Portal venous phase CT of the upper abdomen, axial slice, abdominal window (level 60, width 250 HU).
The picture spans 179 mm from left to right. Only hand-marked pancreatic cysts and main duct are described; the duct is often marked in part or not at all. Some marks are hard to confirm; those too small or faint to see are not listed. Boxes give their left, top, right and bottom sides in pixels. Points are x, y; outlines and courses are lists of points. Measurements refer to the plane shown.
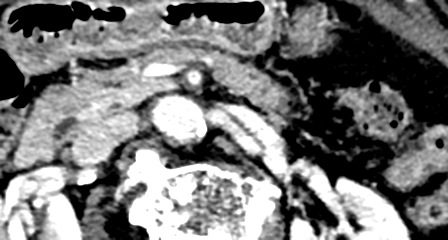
Description: The main pancreatic duct is cut across, about 3 mm in diameter. Main duct: (252, 77).
Conclusion: Main duct up to about 3 mm wide where seen.